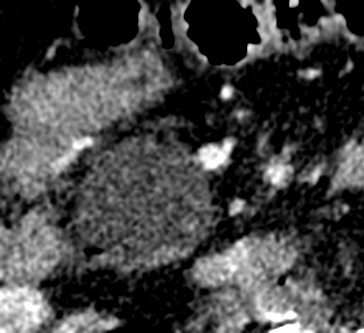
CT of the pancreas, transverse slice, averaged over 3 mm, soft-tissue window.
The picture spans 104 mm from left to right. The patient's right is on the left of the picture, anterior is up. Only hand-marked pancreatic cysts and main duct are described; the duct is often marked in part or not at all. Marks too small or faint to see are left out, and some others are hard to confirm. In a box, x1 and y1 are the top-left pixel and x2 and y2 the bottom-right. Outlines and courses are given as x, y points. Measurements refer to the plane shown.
Pancreatic cystic lesion, about 4.0 x 3.4 cm in this plane. Its attenuation is about 0 HU. Position of the cyst: x1=75 y1=136 x2=207 y2=267.